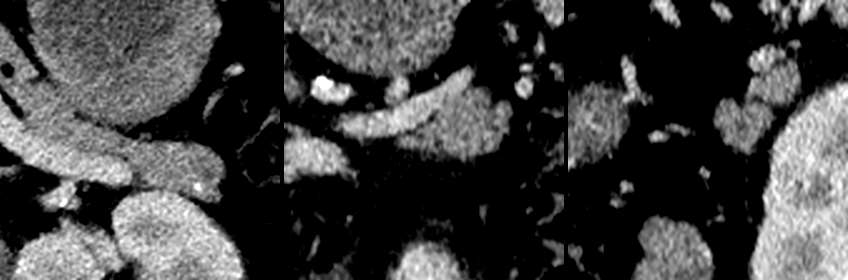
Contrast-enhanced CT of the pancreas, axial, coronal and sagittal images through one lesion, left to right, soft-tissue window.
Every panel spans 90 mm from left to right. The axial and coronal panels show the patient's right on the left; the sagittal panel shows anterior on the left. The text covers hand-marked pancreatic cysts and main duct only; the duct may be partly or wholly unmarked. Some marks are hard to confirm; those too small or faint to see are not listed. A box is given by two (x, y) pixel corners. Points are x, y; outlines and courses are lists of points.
- Lesion: Pancreatic cyst, seen in three planes. Here it spans about 4 mm from side to side, 4 mm from front to back and 6 mm from top to bottom. One further cyst is also in view.
- Main duct: The main pancreatic duct is visible on the axial panel, about 2 mm in caliber.
- Position: Cyst on the axial panel at (208, 174). Cyst on the coronal panel: (485, 115)-(498, 133). Cyst on the sagittal panel at (736, 116)-(747, 133).
- Impression: Pancreatic cyst, up to 6 mm.